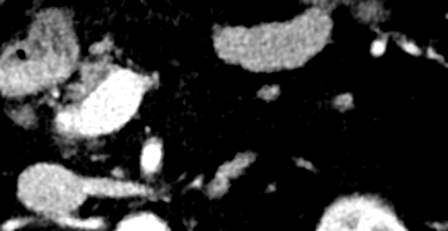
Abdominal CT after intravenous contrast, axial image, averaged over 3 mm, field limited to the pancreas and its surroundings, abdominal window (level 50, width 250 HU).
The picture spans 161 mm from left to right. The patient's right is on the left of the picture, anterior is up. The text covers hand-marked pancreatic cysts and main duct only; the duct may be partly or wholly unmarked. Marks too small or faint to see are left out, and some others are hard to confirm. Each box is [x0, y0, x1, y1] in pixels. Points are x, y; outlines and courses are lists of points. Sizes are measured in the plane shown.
Description: The main duct crosses this plane, about 2 mm in diameter. Main duct: (102, 73).
Summary: Main pancreatic duct up to about 2 mm in this view.